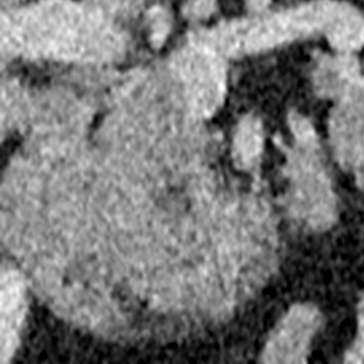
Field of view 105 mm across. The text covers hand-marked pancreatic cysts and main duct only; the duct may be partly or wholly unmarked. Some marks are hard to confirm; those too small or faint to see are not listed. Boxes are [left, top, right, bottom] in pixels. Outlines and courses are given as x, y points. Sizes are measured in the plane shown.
Portal venous phase CT of the upper abdomen, coronal reconstruction, 2 mm thick, field limited to the pancreas and its surroundings, window level 40, width 350 HU.
Description: There are two pancreatic cystic lesions in view. They are listed from left to right on the picture. The first is about 4 mm. The second measures about 1.3 x 1.1 cm. The second measures about 5 HU, against about 65 HU in the tissue around it. First cyst at (161, 97). Second cyst: [150, 178, 192, 217].
IMPRESSION: Two cystic lesions of the pancreas on this image.